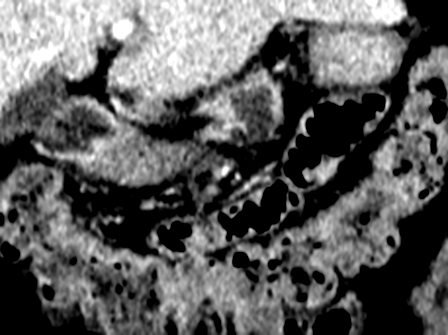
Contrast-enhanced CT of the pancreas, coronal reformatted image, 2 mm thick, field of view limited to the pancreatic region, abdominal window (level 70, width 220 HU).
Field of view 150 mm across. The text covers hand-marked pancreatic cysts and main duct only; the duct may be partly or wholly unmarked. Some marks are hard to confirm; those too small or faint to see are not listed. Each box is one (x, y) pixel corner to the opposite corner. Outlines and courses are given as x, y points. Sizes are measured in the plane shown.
Pancreatic cyst, about 2.1 x 1.7 cm in this plane. It measures about 15 HU. The edge of the cyst runs through 240,89 245,91 265,90 271,94 272,97 269,111 273,121 265,139 262,141 241,142 231,139 231,135 235,131 243,132 245,130 236,119 230,102 231,96 237,95.